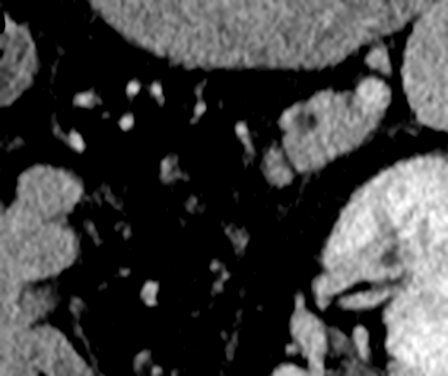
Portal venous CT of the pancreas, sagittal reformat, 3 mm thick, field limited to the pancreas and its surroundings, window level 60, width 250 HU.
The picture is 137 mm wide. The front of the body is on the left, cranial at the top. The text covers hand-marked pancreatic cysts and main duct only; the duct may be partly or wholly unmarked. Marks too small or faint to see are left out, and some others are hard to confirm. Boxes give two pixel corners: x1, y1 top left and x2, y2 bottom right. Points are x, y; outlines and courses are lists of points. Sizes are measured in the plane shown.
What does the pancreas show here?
A cystic lesion is seen in the pancreas; it measures about 9 x 8 mm here. Its attenuation is about 5 HU. Cyst at x1=294 y1=106 x2=318 y2=134.